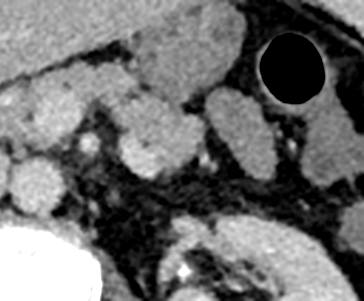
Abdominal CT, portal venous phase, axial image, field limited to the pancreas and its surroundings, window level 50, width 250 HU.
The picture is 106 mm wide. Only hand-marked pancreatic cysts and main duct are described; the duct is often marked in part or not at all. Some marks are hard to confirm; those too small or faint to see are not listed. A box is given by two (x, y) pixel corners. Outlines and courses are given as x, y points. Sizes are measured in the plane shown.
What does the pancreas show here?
There is a pancreatic cyst, measuring about 5 mm on this slice. The main pancreatic duct is cut across, about 2 mm in caliber. Cyst at (130, 95). Position of the main duct: (66, 85).